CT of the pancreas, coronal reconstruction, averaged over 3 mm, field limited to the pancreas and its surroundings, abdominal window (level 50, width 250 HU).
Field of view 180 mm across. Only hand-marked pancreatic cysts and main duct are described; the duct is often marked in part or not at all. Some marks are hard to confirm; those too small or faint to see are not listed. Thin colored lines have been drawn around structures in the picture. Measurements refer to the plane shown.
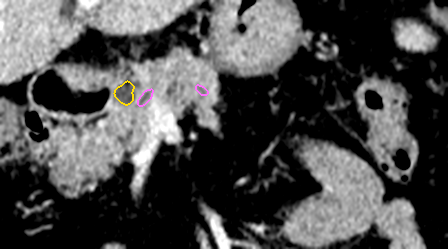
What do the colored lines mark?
The structure outlined in yellow is a cystic lesion of the pancreas. The structure outlined in pink is the main pancreatic duct. A cyst is seen in the pancreas; it measures about 9 by 7 mm here. The distance from it to the main pancreatic duct is about 3 mm. The main pancreatic duct meets this plane in two places, about 3 mm in diameter.